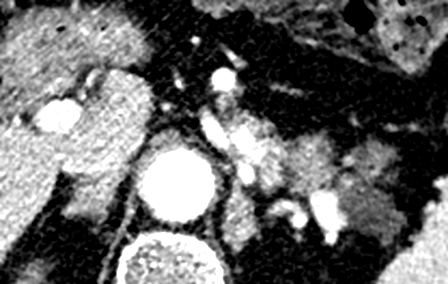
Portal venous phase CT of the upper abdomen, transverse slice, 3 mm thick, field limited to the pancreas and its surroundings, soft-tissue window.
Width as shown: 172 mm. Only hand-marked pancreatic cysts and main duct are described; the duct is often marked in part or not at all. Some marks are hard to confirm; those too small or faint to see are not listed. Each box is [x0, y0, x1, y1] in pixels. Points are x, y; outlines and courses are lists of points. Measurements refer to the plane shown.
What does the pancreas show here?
A cystic lesion is seen in the pancreas; it measures about 22 x 17 mm here. It measures about 5 HU. Outline of the cyst: 364,187 369,187 377,193 385,194 388,196 391,202 392,216 394,220 388,230 377,232 363,232 351,224 347,214 341,207 343,199 351,191.